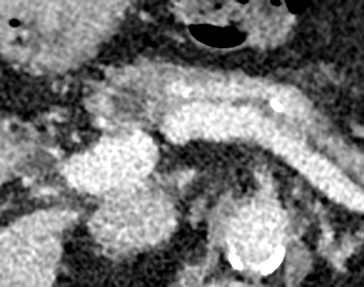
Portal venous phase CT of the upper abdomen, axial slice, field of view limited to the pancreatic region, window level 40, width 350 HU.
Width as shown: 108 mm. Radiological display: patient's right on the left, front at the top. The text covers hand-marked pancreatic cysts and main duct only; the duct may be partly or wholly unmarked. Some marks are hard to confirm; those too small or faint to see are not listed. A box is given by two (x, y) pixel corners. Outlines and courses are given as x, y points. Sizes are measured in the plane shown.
Findings: There is a pancreatic cystic lesion, measuring about 12 x 10 mm on this slice. It measures about 20 HU. Cyst: (110, 84)-(148, 119).
IMPRESSION: Pancreatic cystic lesion.